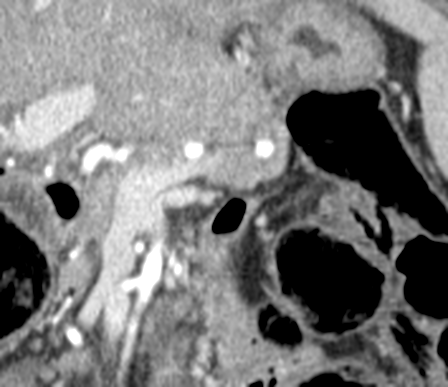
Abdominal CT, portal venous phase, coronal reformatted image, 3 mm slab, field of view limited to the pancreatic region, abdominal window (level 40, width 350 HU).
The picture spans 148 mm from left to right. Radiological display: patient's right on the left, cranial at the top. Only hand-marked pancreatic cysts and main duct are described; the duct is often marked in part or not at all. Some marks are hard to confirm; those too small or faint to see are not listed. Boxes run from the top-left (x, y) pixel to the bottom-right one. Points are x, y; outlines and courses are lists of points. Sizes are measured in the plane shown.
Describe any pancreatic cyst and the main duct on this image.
The main pancreatic duct is cut across, about 2 mm wide. Position of the main duct: (264, 162).